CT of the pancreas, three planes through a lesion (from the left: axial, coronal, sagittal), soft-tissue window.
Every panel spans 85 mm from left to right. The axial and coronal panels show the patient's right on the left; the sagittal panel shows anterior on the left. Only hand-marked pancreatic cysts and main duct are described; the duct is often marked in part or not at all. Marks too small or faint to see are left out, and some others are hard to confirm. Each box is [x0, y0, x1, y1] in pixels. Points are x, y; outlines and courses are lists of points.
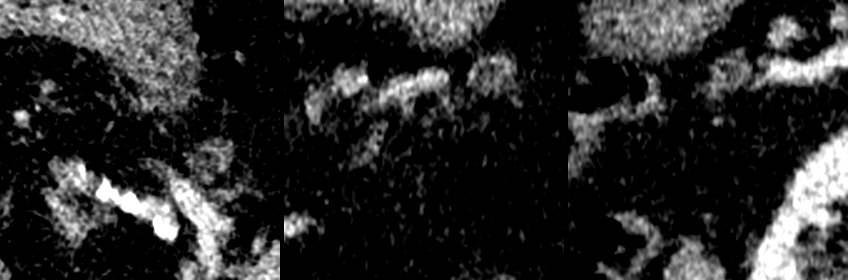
The three planes cross in a pancreatic cyst. Dimensions on these planes: 6 (transverse) x 6 (AP) x 3 (craniocaudal) mm. Cyst on the axial panel at [198, 151, 218, 171]. Cyst on the coronal panel at [482, 62, 502, 72]. Cyst on the sagittal panel at [719, 62, 739, 72].